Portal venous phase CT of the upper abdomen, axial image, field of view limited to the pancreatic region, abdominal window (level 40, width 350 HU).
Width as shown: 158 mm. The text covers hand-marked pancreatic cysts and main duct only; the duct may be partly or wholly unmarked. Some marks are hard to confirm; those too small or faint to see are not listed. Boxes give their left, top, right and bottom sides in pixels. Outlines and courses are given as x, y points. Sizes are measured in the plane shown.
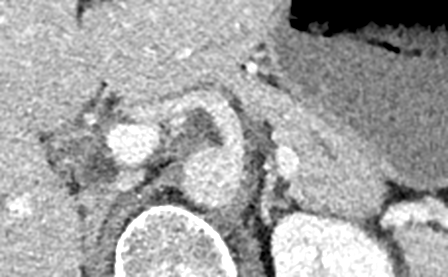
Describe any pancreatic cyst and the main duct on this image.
No pancreatic cyst is seen on this slice. A 14 mm stretch of the main pancreatic duct lies in the plane, about 3 mm in caliber. Course of the main duct: (314, 133) (332, 157).